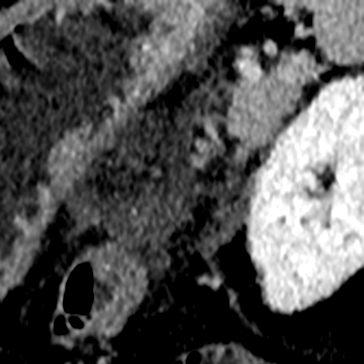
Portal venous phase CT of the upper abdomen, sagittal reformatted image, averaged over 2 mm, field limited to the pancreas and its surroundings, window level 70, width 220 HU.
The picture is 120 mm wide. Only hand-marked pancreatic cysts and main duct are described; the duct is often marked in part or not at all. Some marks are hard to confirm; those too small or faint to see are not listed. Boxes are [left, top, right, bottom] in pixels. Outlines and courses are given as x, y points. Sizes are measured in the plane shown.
Description: Pancreatic cystic lesion, about 8 x 6 mm in this plane. Cyst at [215, 88, 231, 111].
Impression: Pancreatic cystic lesion.